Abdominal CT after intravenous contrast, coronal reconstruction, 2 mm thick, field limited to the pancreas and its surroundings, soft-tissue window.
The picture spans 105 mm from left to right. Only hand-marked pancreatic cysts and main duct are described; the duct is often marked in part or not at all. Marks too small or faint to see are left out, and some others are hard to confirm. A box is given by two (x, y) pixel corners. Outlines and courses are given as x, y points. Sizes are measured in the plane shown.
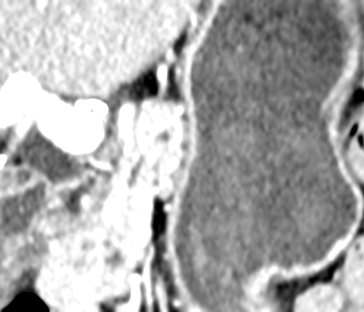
There is a pancreatic cystic lesion, measuring about 6 mm on this plane. The main duct is cut in two separate segments on this plane, about 3 mm wide. Cyst at (104, 247)-(124, 267). The first duct segment runs through (132, 180) (138, 165). Position of the second duct segment: (164, 136).